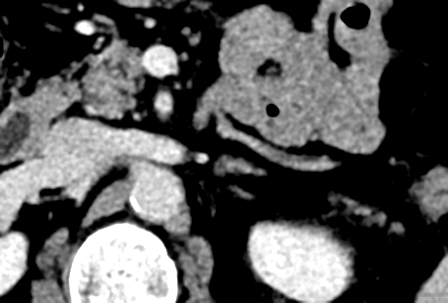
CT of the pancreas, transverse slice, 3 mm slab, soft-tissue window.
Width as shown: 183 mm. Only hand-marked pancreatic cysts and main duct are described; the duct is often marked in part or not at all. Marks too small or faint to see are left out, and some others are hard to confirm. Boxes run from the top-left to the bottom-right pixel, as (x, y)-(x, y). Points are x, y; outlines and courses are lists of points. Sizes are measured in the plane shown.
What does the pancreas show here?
Pancreatic cyst, about 13 x 6 mm in this plane. The main duct crosses this plane, about 3 mm in caliber. The edge of the cyst runs through (81, 85) (85, 86) (89, 90) (100, 96) (106, 97) (108, 101) (86, 103) (81, 96) (80, 89). Position of the main duct: (123, 91).